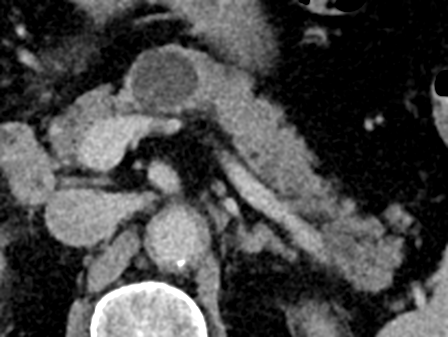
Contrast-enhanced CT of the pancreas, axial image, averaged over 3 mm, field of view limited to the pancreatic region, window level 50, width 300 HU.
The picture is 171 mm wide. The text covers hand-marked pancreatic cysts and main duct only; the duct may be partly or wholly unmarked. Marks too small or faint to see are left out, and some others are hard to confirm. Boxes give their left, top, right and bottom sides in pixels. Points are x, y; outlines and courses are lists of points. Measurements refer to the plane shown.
There is a pancreatic cyst, measuring about 27 x 24 mm on this slice. It measures about 5 HU. Cyst: left=132, top=50, right=198, bottom=114.